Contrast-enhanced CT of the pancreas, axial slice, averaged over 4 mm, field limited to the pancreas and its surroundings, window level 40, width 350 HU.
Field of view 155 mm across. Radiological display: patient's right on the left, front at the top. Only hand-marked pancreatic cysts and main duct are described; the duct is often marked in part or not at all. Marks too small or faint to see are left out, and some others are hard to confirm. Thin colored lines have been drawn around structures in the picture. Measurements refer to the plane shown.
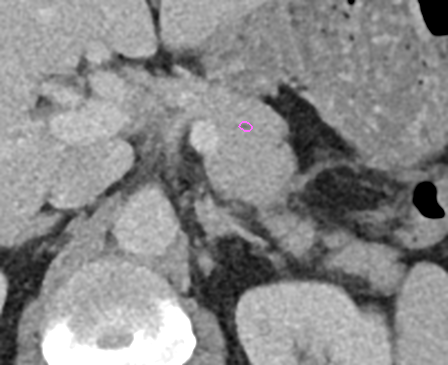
The pink outline marks the main pancreatic duct. No pancreatic cyst is seen on this slice. The main pancreatic duct is cut across, about 2 mm in caliber.